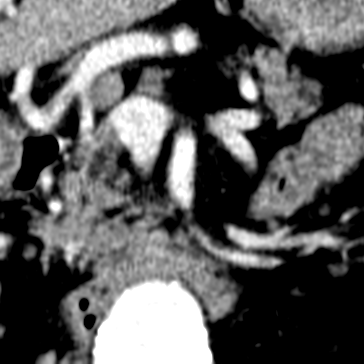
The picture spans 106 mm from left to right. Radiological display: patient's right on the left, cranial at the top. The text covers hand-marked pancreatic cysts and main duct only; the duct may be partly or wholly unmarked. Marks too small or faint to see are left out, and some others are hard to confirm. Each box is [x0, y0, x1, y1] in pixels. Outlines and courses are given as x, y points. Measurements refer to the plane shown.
Abdominal CT, portal venous phase, coronal reconstruction, 2 mm slab, field of view limited to the pancreatic region, soft-tissue window.
- Main duct: The main duct is cut in two separate segments on this plane, about 4 mm in caliber.
- Position: Position of the first duct segment: (99, 163). Position of the second duct segment: (300, 91).
- Impression: Main pancreatic duct up to about 4 mm in this view.